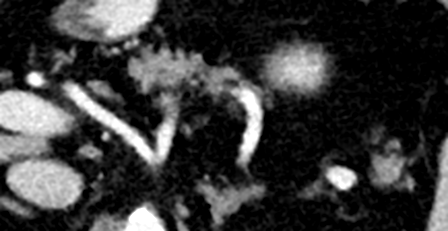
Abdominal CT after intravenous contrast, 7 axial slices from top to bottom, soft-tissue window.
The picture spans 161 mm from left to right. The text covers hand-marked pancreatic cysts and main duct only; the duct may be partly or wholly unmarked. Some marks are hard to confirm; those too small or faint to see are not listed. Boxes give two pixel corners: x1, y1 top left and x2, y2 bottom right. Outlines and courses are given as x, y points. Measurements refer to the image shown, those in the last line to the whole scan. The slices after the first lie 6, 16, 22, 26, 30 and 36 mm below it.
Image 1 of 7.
No pancreatic cyst is seen on this slice. The main pancreatic duct is cut across, about 2 mm wide. Main duct at (159, 70).
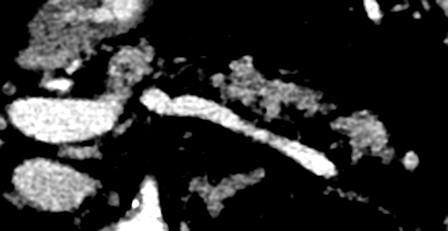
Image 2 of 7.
This slice does not pass through a cyst. The main pancreatic duct is cut across, about 3 mm in caliber. Position of the main duct: (126, 68).
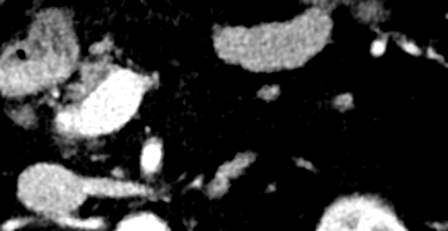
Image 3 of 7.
The main pancreatic duct is cut across, about 2 mm in diameter. Main duct at (102, 73).
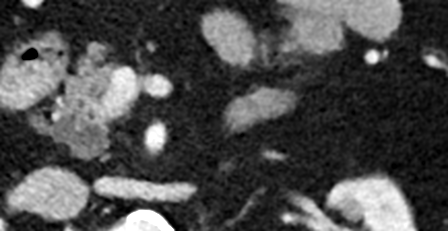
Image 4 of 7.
There is a pancreatic cystic lesion, measuring about 19 by 9 mm on this slice. The main duct crosses this plane, about 2 mm in caliber. Cyst: x1=54 y1=120 x2=102 y2=153. Main duct: (93, 87).
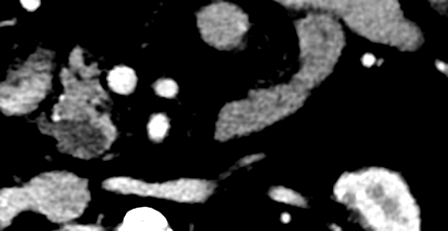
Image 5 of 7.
Pancreatic cystic lesion, about 18 x 12 mm in this plane. It measures about 15 HU. Cyst: x1=58 y1=118 x2=104 y2=154.
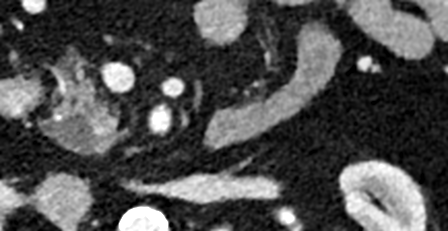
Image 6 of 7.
A cystic lesion is seen in the pancreas; it measures about 16 x 12 mm here. The main duct crosses this plane, about 2 mm wide. Position of the cyst: x1=59 y1=113 x2=100 y2=150. Main duct at (86, 105).
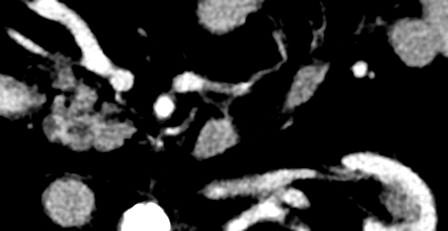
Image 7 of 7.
This slice shows a cystic lesion in the pancreas, about 7 by 5 mm. Cyst at x1=70 y1=122 x2=89 y2=137.
IMPRESSION: Pancreatic cystic lesion, up to 24 mm. Main pancreatic duct up to about 3 mm.